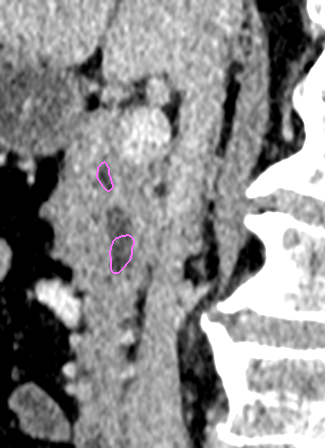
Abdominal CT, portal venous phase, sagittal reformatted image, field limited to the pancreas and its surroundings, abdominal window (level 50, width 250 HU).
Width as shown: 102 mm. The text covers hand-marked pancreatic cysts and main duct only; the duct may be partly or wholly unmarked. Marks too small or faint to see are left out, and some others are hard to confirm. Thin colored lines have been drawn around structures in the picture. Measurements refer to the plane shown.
Description: The pink outline marks the main pancreatic duct. The main duct is cut in two separate segments on this plane, 3 to 6 mm in diameter.
Impression: Main duct up to about 6 mm wide where seen.